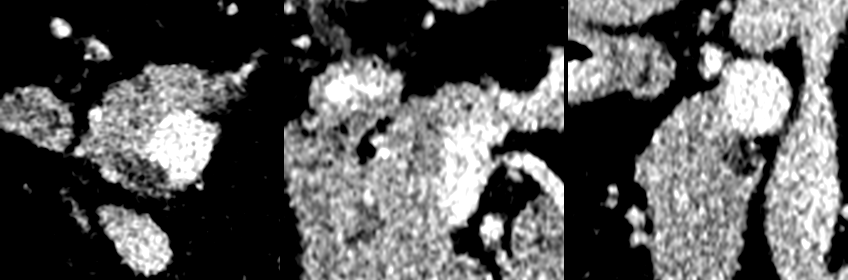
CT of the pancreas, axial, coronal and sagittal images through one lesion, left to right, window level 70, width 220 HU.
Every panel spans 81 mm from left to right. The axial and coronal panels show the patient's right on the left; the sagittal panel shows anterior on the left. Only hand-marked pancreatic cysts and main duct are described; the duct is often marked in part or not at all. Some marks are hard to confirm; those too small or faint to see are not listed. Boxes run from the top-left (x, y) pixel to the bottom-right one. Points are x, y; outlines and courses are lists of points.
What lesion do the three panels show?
Pancreatic cyst, seen in three planes. Here it spans about 3 mm from side to side, 3 mm from front to back and 4 mm from top to bottom. The panels also cut two other cysts. Position of the cyst on the axial panel: (133, 123). Cyst on the coronal panel: (417, 144). Cyst on the sagittal panel: (691, 148).